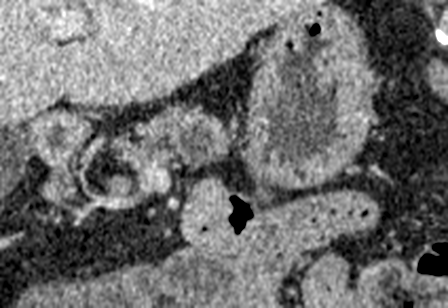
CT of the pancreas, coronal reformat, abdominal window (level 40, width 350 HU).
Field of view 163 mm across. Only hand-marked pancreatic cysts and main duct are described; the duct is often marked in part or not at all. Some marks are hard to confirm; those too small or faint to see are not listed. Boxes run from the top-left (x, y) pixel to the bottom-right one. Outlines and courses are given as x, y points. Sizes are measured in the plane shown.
Pancreatic cystic lesion, about 1.3 x 1.1 cm in this plane. It measures about 20 HU, against about 60 HU in the tissue around it. Cyst: (179, 125) to (213, 154).